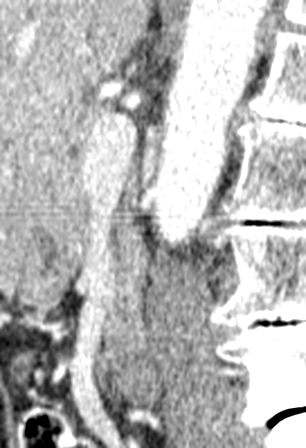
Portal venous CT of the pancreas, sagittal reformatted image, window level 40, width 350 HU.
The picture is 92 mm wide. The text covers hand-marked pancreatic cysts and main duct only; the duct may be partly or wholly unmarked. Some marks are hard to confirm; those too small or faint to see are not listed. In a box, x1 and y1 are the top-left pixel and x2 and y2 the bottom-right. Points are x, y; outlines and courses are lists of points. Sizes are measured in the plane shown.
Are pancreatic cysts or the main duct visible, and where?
This plane does not pass through a cyst. The main pancreatic duct is cut across, about 3 mm in caliber. Main duct: (73, 150).